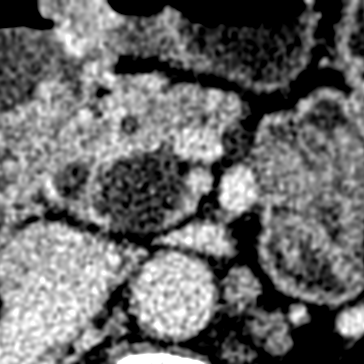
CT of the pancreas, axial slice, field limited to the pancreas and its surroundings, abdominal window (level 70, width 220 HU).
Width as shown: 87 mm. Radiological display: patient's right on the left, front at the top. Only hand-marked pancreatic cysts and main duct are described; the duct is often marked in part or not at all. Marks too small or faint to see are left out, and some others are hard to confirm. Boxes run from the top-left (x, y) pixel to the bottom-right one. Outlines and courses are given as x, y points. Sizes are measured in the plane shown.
{"cysts": "A cystic lesion is seen in the pancreas; it measures about 24 x 18 mm here.", "measurements": "Its attenuation is about 5 HU; the surrounding tissue measures about 85 HU. It lies about 5 mm from the main duct.", "main duct": "The main pancreatic duct is cut across, about 4 mm in diameter.", "position": "Position of the cyst: (93, 145) to (184, 230). Main duct at (129, 125).", "impression": "Cystic lesion in the pancreas. Main duct up to about 4 mm wide where seen."}